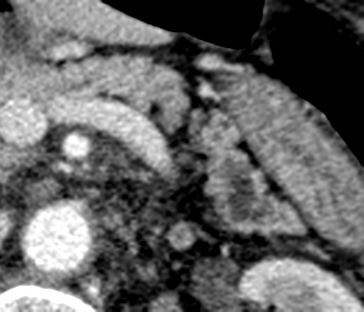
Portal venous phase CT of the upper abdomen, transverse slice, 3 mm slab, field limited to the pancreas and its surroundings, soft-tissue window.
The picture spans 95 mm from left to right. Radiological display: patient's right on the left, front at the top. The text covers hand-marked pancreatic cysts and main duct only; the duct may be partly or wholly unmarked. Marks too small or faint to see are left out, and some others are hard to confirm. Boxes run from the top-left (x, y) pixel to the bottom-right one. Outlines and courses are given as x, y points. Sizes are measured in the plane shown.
Pancreatic cystic lesion, about 16 x 9 mm in this plane. Its attenuation is about 5 HU. Cyst at (226, 168) to (270, 220).